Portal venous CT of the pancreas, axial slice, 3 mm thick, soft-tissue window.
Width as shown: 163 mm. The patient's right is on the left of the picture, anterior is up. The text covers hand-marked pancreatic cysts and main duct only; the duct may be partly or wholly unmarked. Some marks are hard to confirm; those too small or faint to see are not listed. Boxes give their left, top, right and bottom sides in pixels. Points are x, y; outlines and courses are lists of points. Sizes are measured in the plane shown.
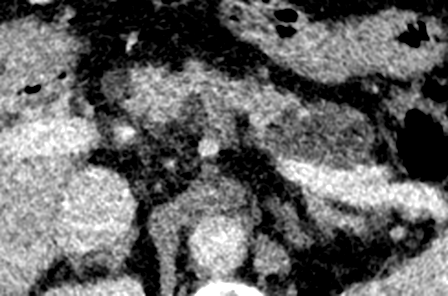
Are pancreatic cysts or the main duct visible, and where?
There are three pancreatic cysts in view. From left to right on the picture: The first measures about 13 x 11 mm. The second is about 1.4 x 1.0 cm. The third measures about 4.2 x 2.2 cm. The first measures about 5 HU. The third measures about 20 HU. First cyst: left=104, top=69, right=135, bottom=100. Position of the second cyst: left=180, top=93, right=207, bottom=130. Position of the third cyst: left=263, top=106, right=373, bottom=170.